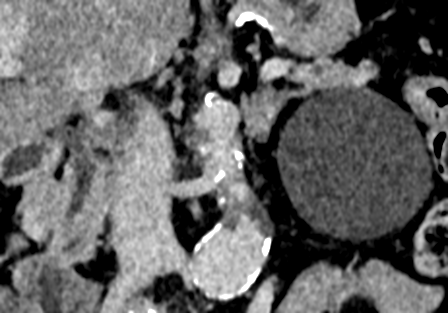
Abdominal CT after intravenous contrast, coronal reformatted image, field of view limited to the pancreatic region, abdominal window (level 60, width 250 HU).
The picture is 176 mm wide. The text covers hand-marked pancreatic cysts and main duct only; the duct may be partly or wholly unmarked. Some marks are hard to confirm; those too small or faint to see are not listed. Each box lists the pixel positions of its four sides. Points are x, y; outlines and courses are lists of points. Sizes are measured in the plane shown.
{"cysts": "No pancreatic cyst is seen on this plane.", "main duct": "The main pancreatic duct meets this plane in two places, about 3 mm in caliber.", "position": "Course of the first duct segment: (66, 249) (77, 240). Position of the second duct segment: (318, 69).", "impression": "Main duct up to about 3 mm wide where seen."}